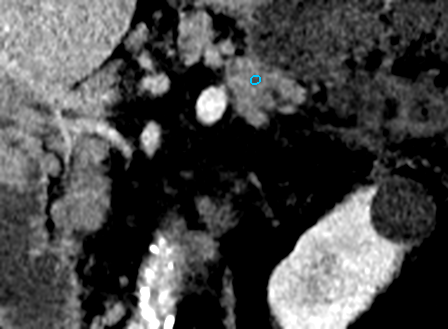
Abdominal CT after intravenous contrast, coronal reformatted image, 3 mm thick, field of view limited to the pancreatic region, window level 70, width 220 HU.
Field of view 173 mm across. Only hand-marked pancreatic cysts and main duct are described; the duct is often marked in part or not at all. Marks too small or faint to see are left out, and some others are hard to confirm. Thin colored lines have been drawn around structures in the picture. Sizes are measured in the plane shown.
- Outlines: The structure outlined in blue is the main pancreatic duct.
- Cysts: No pancreatic cyst is seen on this plane.
- Main duct: The main duct crosses this plane, about 3 mm wide.
- Impression: Main pancreatic duct up to about 3 mm in this view.